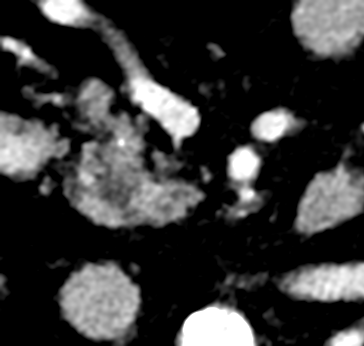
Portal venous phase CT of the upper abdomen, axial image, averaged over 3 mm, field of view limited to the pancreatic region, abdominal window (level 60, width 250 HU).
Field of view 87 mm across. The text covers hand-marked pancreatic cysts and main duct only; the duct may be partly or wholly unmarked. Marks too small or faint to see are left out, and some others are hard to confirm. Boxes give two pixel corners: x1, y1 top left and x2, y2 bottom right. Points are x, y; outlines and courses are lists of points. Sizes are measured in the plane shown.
Pancreatic cystic lesion, about 13 by 9 mm in this plane. It measures about 20 HU. Cyst at x1=95 y1=167 x2=135 y2=216.